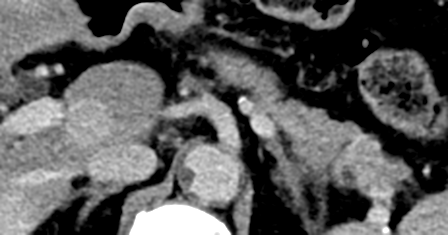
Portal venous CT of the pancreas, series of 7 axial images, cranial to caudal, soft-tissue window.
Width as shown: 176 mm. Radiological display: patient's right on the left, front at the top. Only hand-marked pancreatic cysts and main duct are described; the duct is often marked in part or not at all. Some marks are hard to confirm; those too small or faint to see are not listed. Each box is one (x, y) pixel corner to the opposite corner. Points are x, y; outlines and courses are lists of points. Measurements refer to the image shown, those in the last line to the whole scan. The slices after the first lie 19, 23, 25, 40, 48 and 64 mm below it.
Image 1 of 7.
This slice does not pass through a cyst. The main pancreatic duct is cut across, about 2 mm wide. Main duct: (300, 116).
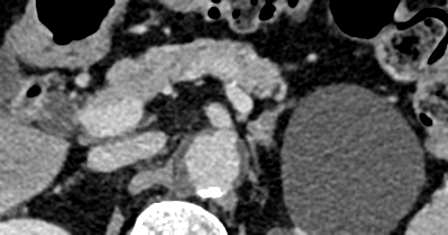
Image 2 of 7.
This slice shows a cyst in the pancreas, about 3 mm. The main duct is cut in two separate segments on this slice, about 3 mm wide. Position of the cyst: (201, 48). The first duct segment runs through 132,78 145,72. Second duct segment at (239, 58).
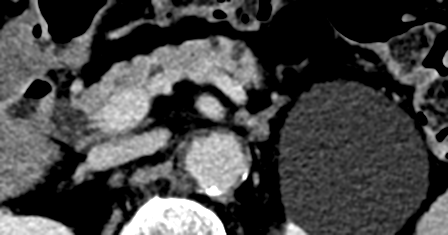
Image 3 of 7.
Two pancreatic cysts are seen on this slice. They are listed from left to right on the picture. The first measures about 6 x 5 mm. The second measures about 7 x 5 mm. First cyst at (209, 36) to (220, 49). Second cyst: (231, 44) to (244, 60).
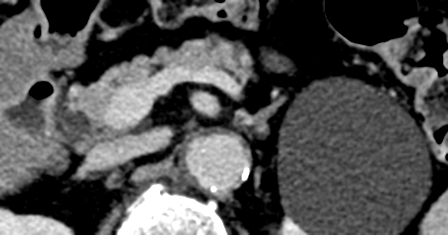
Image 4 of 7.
This slice shows three cysts in the pancreas. From left to right on the picture: The first measures about 4 mm. The second is about 6 by 4 mm. The third measures about 6 x 4 mm. First cyst: (115, 82). Second cyst at (209, 35) to (219, 49). Third cyst: (232, 45) to (243, 58).
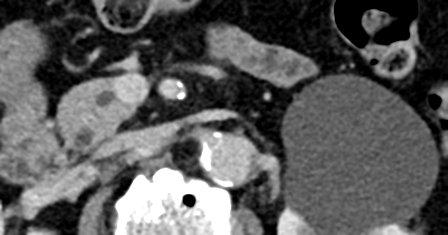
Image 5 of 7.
There is a pancreatic cyst, measuring about 8 by 5 mm on this slice. Cyst: (96, 91) to (114, 105).
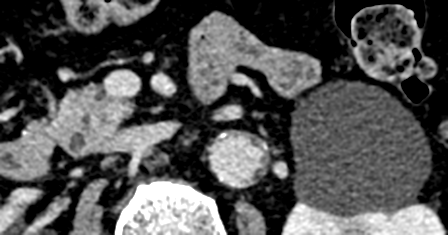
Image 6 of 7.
Two pancreatic cysts are seen on this slice. From left to right on the picture: The first measures about 4 mm. The second is about 4 mm. First cyst: (85, 119). Second cyst: (99, 96).
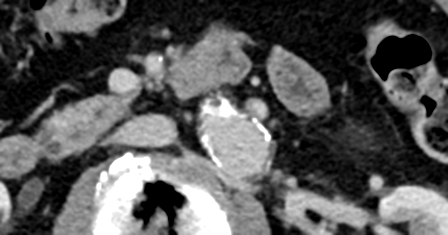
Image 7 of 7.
No pancreatic cyst is seen on this slice. The main pancreatic duct is cut across, about 3 mm wide. Position of the main duct: (77, 134).
Impression: Six cystic lesions of the pancreas, the largest 15 mm. The main duct measures up to about 3 mm.